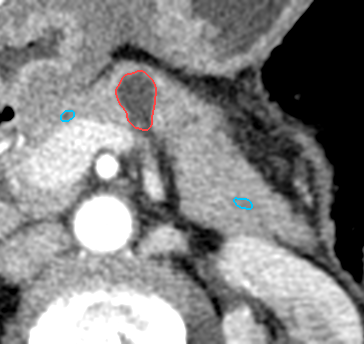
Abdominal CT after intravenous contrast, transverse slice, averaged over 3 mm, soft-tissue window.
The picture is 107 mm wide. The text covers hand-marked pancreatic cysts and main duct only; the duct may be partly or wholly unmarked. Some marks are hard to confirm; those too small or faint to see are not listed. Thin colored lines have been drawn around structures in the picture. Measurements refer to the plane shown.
The structure outlined in red is a cystic lesion of the pancreas. The structure outlined in blue is the main pancreatic duct. A cystic lesion is seen in the pancreas; it measures about 17 x 11 mm here. Its attenuation is about 15 HU; the surrounding tissue measures about 95 HU. The main pancreatic duct meets this plane in two places, about 3 mm wide.